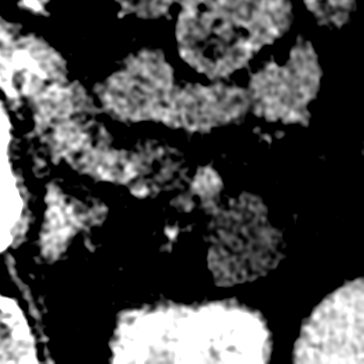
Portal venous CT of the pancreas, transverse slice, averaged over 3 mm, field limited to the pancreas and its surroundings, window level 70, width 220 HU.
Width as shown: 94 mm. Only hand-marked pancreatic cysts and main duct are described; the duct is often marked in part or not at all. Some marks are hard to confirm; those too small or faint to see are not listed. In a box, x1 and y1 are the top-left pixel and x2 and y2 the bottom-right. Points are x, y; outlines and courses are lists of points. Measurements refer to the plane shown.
FINDINGS: Two pancreatic cysts are seen on this slice. From left to right on the picture: The first is about 17 by 13 mm. The second is about 22 x 16 mm. The attenuation of the first is about 5 HU. The attenuation of the second is about 5 HU. Outline of the first cyst: 142,137 165,138 183,150 188,169 180,186 166,193 160,193 151,190 141,181 139,167 131,153 135,141. The edge of the second cyst runs through 221,203 238,203 246,206 255,213 263,224 262,238 276,250 278,258 271,267 261,274 248,279 237,279 232,277 214,259 207,241 210,231 209,220 213,209.
IMPRESSION: Two cystic lesions of the pancreas on this image.